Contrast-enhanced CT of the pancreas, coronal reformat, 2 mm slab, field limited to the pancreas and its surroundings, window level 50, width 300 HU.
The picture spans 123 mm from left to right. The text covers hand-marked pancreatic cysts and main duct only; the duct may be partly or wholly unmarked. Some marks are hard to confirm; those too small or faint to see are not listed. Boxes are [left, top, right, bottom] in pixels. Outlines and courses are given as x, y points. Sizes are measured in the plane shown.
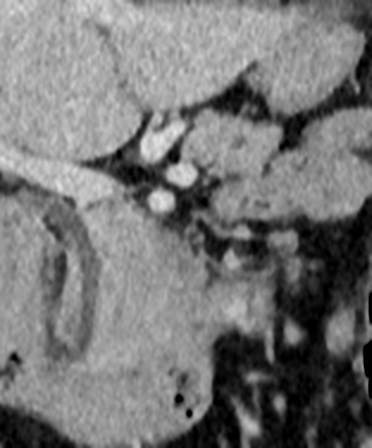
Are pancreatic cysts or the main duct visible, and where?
No pancreatic cyst is seen on this plane. The main duct crosses this plane, about 3 mm in caliber. Main duct: (240, 141).